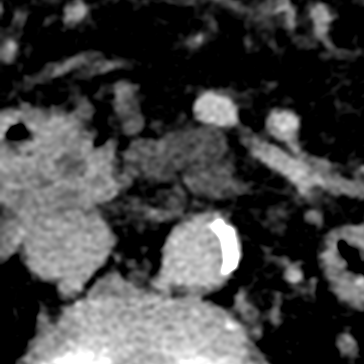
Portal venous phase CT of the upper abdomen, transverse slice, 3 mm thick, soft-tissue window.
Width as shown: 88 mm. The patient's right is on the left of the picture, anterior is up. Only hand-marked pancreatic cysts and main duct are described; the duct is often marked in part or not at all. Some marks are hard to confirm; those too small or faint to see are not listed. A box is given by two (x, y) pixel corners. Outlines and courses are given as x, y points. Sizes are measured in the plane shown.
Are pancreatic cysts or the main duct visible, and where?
Pancreatic cystic lesion, about 24 x 14 mm in this plane. Its attenuation is about 0 HU. Cyst: (137, 129)-(229, 195).